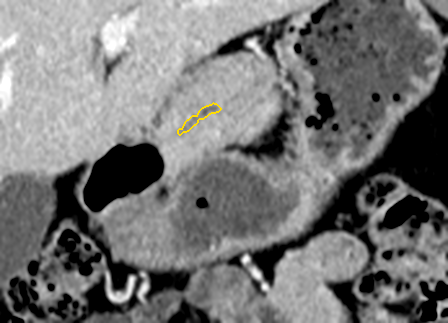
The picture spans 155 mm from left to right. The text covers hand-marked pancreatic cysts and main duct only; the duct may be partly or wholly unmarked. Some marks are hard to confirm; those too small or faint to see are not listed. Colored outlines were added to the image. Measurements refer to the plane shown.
Abdominal CT after intravenous contrast, coronal reconstruction, 3 mm slab, field limited to the pancreas and its surroundings, soft-tissue window.
FINDINGS: The yellow outline marks the main pancreatic duct. The main duct can be followed for about 15 mm on this plane, about 3 mm wide.
Conclusion: Main duct up to about 3 mm wide where seen.